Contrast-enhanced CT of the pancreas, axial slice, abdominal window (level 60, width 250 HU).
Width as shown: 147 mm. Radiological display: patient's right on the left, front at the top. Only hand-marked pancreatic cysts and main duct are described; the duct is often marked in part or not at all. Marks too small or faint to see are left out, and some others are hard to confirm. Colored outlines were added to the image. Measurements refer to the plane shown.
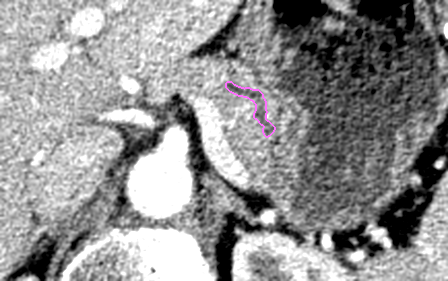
The pink outline marks the main pancreatic duct. The main pancreatic duct runs in this plane for about 25 mm, about 3 mm in diameter.